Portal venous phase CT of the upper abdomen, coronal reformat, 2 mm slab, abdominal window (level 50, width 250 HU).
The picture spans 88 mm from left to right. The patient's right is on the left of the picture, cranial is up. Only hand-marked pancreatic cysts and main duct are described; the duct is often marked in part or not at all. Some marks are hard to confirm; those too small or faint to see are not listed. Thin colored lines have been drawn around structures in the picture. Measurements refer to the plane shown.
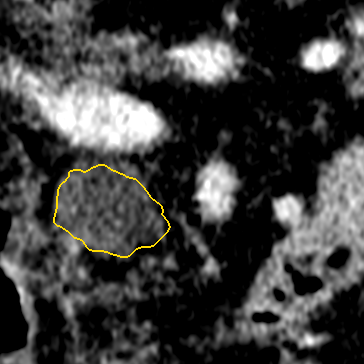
Description: The yellow outline marks a pancreatic cyst. A cyst is seen in the pancreas; it measures about 28 x 19 mm here. Its attenuation is about 0 HU.
Impression: Pancreatic cyst.